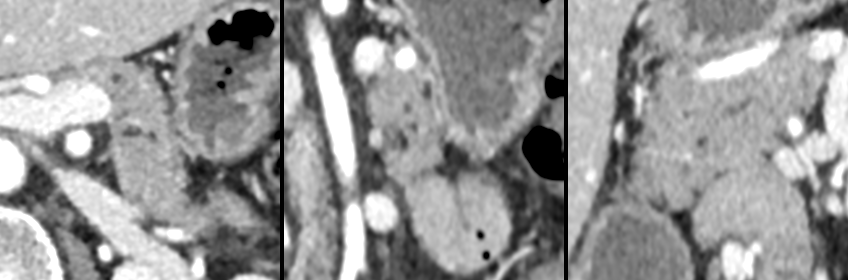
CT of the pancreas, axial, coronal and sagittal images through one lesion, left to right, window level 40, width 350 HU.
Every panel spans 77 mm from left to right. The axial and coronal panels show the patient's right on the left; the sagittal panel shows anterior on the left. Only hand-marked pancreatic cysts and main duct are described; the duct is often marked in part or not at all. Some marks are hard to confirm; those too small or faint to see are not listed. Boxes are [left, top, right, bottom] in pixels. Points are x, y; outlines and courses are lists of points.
FINDINGS: The three planes cross in a pancreatic cystic lesion. On these planes it measures about 2 mm transverse, 3 mm anteroposterior and 4 mm craniocaudal. The main duct can be seen on the axial, coronal and sagittal panels, about 3 mm in caliber. Cyst on the axial panel at (153, 137). Position of the cyst on the coronal panel: (414, 125). Cyst on the sagittal panel at (702, 140).
IMPRESSION: 4 mm cystic lesion in the pancreas.